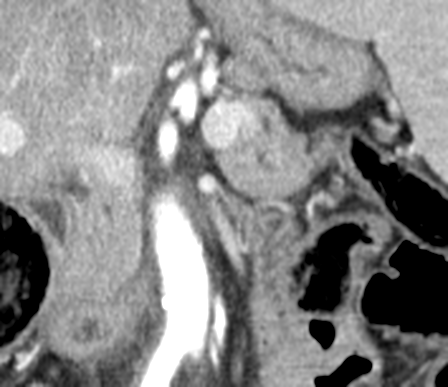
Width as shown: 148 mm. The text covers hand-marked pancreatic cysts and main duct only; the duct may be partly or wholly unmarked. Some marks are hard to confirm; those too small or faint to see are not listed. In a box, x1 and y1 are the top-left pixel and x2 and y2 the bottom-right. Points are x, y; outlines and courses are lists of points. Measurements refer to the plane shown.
Abdominal CT, portal venous phase, coronal reformat, 3 mm thick, field of view limited to the pancreatic region, abdominal window (level 40, width 350 HU).
Findings: The main pancreatic duct meets this plane in two places, about 3 mm wide. First duct segment: (107, 209). Position of the second duct segment: (261, 156).
IMPRESSION: Main duct up to about 3 mm wide where seen.